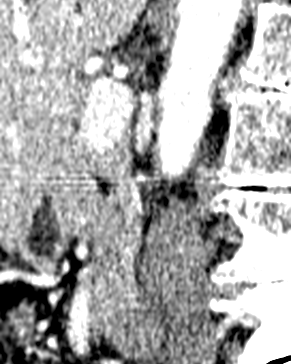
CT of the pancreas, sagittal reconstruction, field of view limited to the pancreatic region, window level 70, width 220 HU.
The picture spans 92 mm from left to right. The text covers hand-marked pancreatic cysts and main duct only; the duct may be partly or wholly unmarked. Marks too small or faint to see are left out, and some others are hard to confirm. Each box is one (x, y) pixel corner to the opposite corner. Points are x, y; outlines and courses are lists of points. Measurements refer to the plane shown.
- Cysts: This plane shows a cyst in the pancreas, about 7 by 4 mm.
- Main duct: The main pancreatic duct is cut across, about 3 mm wide.
- Position: Cyst at (96, 176) to (111, 194). Position of the main duct: (75, 124).
- Impression: Pancreatic cyst, up to 7 mm. Main pancreatic duct up to about 3 mm in this view.